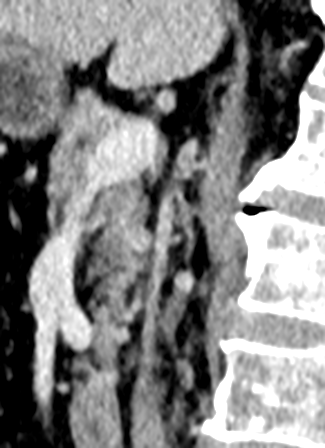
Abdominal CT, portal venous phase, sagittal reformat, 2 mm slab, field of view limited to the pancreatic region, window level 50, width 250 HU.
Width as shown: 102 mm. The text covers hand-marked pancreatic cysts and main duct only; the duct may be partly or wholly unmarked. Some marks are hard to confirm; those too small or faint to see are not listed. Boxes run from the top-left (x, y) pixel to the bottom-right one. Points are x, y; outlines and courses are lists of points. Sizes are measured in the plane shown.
The main pancreatic duct is cut across, about 4 mm in diameter. Position of the main duct: (81, 141).